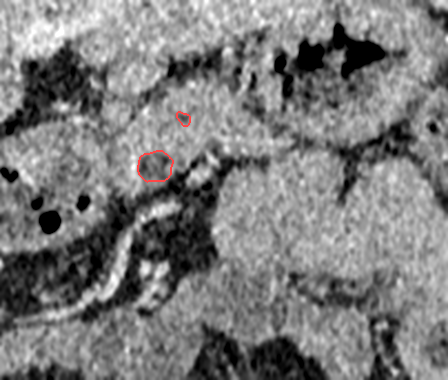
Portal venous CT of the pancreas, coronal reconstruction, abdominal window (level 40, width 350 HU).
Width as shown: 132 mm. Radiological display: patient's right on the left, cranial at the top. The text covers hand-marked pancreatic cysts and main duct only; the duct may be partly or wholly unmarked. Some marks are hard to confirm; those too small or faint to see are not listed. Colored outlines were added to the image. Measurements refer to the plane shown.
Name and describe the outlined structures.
The structures outlined in red are cystic lesions of the pancreas. Two pancreatic cysts are seen on this plane. From left to right on the picture: The first is about 10 x 8 mm. The second is about 4 mm. The first measures about 5 HU.